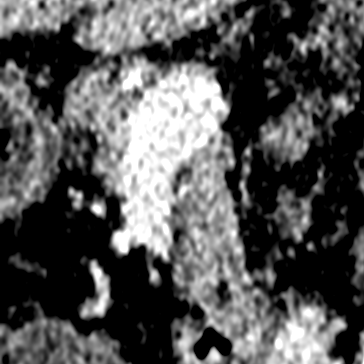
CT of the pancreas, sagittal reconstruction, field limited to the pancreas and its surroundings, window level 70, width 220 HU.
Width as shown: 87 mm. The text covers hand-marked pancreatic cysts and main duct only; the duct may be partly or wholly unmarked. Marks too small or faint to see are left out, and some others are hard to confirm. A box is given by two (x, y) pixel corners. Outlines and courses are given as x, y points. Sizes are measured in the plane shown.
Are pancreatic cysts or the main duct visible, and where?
Pancreatic cyst, about 1.2 x 1.0 cm in this plane. It measures about 5 HU. Position of the cyst: (61, 124)-(97, 171).